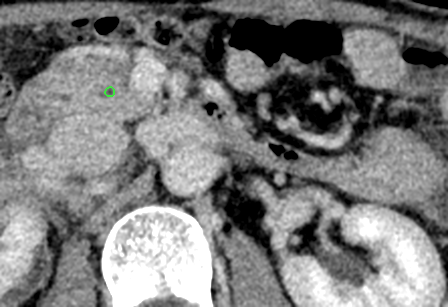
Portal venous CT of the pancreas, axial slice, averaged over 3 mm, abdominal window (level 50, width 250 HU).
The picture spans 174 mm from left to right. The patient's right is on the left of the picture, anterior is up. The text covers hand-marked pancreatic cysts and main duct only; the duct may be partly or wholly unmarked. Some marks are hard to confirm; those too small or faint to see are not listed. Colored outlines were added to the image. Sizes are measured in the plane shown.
On this image: The green outline marks the main pancreatic duct. This slice does not pass through a cyst. The main pancreatic duct is cut across, about 3 mm wide.
Conclusion: Main pancreatic duct up to about 3 mm in this view.